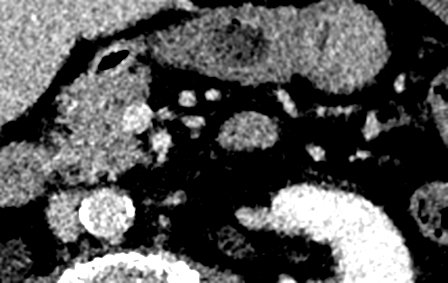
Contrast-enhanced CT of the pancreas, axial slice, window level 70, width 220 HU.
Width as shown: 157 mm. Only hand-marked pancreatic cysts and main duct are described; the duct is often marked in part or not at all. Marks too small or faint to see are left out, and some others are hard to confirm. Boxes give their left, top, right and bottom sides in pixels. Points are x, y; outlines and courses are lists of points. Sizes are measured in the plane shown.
The main pancreatic duct is cut across, about 4 mm in diameter. Main duct at (112, 161).